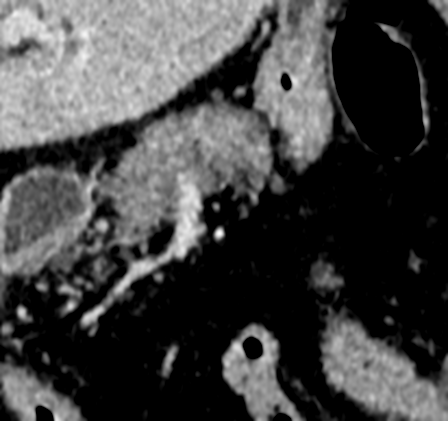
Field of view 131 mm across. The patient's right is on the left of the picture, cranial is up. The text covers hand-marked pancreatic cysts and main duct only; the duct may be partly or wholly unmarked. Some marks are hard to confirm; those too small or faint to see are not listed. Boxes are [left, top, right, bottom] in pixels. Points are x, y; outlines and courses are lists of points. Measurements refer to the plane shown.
Abdominal CT, portal venous phase, coronal reformat, abdominal window (level 50, width 250 HU).
- Main duct: The main pancreatic duct is cut across, about 2 mm in caliber.
- Position: Main duct at (146, 176).
- Impression: Main duct up to about 2 mm wide where seen.